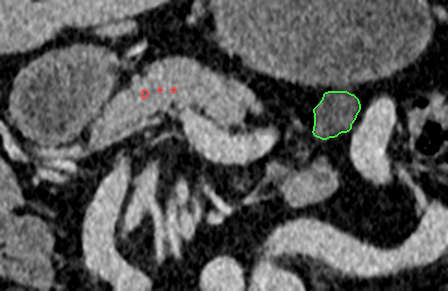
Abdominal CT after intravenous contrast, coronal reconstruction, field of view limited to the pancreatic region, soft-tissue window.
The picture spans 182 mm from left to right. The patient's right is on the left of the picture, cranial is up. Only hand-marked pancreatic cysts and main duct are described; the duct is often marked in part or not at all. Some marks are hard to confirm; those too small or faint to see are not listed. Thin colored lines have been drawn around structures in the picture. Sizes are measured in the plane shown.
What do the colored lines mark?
The green outline marks a pancreatic cyst. The red outline marks the main pancreatic duct. This plane shows a cyst in the pancreas, about 22 x 16 mm. The main pancreatic duct is cut across, about 2 mm in diameter.